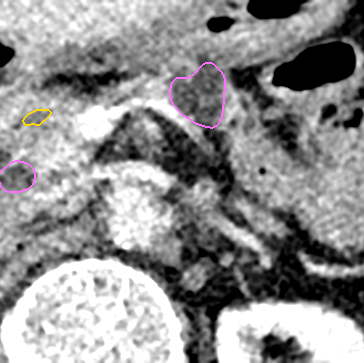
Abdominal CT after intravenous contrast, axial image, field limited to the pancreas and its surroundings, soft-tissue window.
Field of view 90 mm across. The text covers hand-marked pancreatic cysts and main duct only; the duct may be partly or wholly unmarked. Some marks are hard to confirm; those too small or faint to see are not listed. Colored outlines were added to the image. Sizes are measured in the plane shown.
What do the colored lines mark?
The structures outlined in pink are cystic lesions of the pancreas. The yellow outline marks the main pancreatic duct. There are two pancreatic cysts in view. They are listed from left to right on the picture. The first is about 9 by 7 mm. The first is cut off by the edge of the picture. The second measures about 16 x 13 mm. The attenuation of the first is about 25 HU. The first lies about 10 mm from the main duct. The attenuation of the second is about 5 HU; the surrounding tissue measures about 80 HU. The main duct crosses this plane, about 2 mm wide.